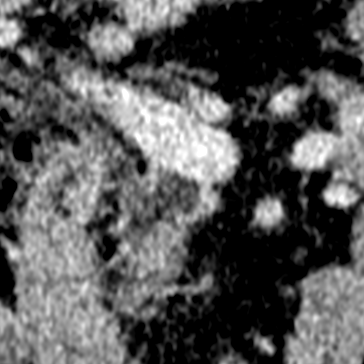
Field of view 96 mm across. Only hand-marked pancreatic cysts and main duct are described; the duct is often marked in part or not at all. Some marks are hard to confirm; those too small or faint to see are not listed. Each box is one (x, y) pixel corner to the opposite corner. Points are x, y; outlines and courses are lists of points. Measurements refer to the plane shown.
Contrast-enhanced CT of the pancreas, coronal reformat, 2 mm slab, field limited to the pancreas and its surroundings, soft-tissue window.
{"cysts": "A cystic lesion is seen in the pancreas; it measures about 12 by 9 mm here.", "measurements": "It measures about 5 HU, against about 75 HU in the tissue around it.", "position": "Cyst: (155, 173) to (199, 211).", "impression": "Cystic lesion in the pancreas."}